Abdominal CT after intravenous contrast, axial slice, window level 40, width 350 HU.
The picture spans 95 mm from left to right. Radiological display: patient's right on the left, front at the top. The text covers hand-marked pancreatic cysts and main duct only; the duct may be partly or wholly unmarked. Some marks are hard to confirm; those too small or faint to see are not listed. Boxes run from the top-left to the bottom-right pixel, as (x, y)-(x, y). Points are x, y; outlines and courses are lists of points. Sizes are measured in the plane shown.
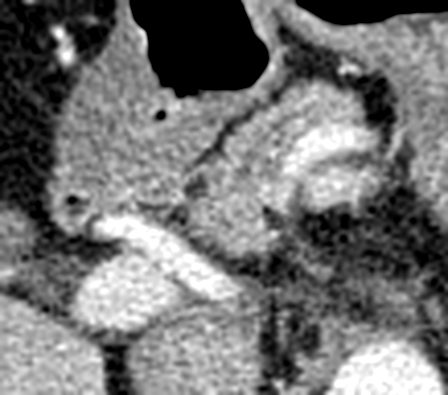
This slice does not pass through a cyst. The main pancreatic duct runs in this plane for about 25 mm, about 2 mm in caliber. The main duct runs through (232, 187) (252, 152) (269, 131) (305, 110).